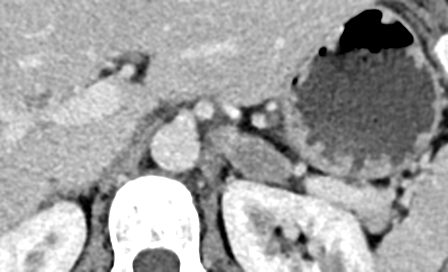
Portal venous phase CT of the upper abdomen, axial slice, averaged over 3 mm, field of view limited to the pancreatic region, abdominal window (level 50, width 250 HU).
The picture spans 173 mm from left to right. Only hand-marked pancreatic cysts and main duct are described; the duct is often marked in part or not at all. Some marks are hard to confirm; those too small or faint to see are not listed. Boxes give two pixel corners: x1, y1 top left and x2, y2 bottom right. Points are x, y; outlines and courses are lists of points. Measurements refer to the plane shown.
{"cysts": "This slice does not pass through a cyst.", "main duct": "The main pancreatic duct is cut across, 11 to 14 mm in diameter.", "position": "Main duct at (253, 158).", "impression": "Main pancreatic duct up to about 14 mm in this view."}